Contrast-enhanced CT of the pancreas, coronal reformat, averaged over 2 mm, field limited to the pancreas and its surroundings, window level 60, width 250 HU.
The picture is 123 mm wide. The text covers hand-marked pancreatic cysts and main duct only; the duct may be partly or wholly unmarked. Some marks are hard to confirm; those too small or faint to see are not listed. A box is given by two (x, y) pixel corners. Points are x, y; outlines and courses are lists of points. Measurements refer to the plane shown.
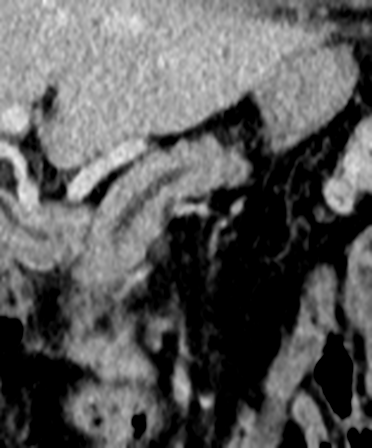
- Main duct: The main pancreatic duct runs in this plane for about 35 mm, about 4 mm in diameter.
- Position: Course of the main duct: (116, 241) (126, 218) (142, 197) (156, 185) (180, 170).
- Impression: Main duct up to about 4 mm wide where seen.